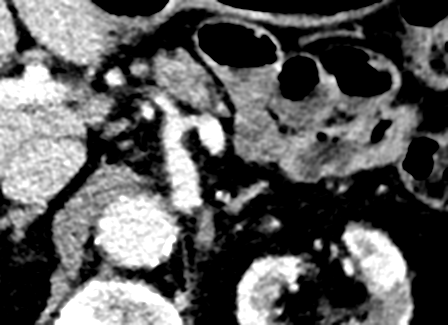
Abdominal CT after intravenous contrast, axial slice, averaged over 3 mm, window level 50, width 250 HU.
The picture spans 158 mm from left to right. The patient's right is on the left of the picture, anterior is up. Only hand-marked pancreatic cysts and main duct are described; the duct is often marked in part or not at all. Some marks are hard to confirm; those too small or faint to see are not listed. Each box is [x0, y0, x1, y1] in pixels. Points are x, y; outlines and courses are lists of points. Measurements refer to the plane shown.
This slice does not pass through a cyst. The main pancreatic duct is cut across, about 3 mm wide. Position of the main duct: (175, 80).